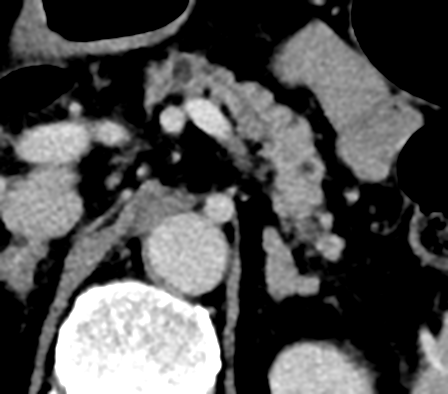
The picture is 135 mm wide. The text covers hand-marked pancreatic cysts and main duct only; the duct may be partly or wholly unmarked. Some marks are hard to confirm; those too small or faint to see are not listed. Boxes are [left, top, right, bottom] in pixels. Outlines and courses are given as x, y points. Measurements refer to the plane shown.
Abdominal CT after intravenous contrast, axial image, 3 mm slab, field of view limited to the pancreatic region, soft-tissue window.
- Cysts: There are two pancreatic cystic lesions in view. From left to right on the picture: The first is about 8 x 7 mm. The second measures about 6 by 5 mm.
- Measurements: The first measures about 0 HU.
- Main duct: The main duct crosses this plane, about 2 mm wide.
- Position: First cyst: [172, 57, 191, 82]. Second cyst at [297, 160, 313, 177]. Main duct: (242, 100).
- Impression: Two cystic lesions of the pancreas on this image. Main duct up to about 2 mm wide where seen.